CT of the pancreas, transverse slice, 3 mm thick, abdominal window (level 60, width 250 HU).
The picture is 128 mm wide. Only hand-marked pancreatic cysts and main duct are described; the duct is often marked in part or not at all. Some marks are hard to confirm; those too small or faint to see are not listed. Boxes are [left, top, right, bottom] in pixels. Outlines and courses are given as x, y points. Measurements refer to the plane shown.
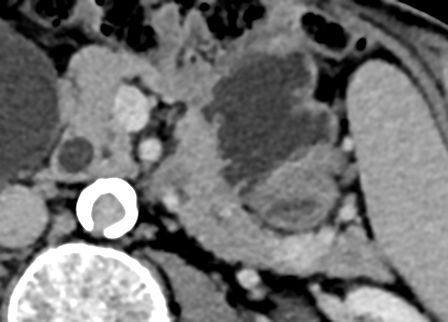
Findings: The main duct is cut in two separate segments on this slice, about 3 mm in caliber. Position of the first duct segment: (106, 152). Second duct segment: (215, 215).
Conclusion: Main duct up to about 3 mm wide where seen.